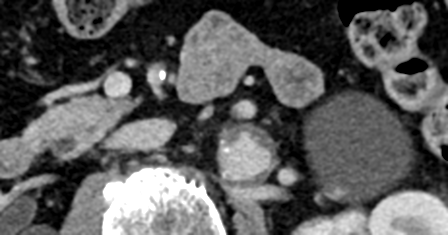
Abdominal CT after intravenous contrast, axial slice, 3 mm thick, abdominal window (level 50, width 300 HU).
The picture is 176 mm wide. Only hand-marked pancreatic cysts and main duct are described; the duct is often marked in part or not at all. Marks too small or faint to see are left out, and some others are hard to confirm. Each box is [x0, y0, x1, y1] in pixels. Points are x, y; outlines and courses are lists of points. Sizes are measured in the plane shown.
This slice does not pass through a cyst. The main duct crosses this plane, about 3 mm wide. Main duct at (91, 129).